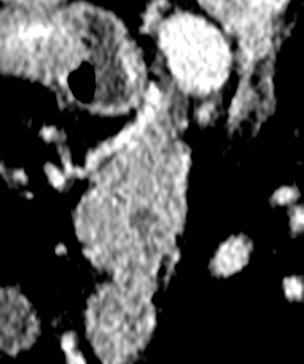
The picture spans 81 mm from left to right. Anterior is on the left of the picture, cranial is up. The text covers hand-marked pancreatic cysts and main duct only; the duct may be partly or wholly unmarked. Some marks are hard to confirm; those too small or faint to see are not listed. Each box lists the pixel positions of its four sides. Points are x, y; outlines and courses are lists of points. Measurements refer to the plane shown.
Portal venous CT of the pancreas, sagittal reformat, averaged over 2 mm, abdominal window (level 60, width 250 HU).
Findings: There is a pancreatic cystic lesion, measuring about 5 mm on this plane. Cyst: left=137, top=207, right=149, bottom=226.
IMPRESSION: Pancreatic cystic lesion.